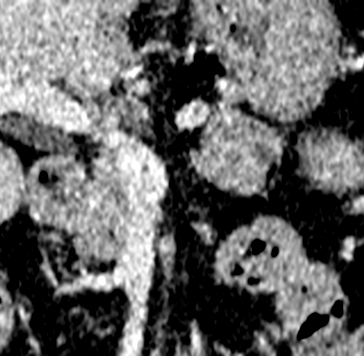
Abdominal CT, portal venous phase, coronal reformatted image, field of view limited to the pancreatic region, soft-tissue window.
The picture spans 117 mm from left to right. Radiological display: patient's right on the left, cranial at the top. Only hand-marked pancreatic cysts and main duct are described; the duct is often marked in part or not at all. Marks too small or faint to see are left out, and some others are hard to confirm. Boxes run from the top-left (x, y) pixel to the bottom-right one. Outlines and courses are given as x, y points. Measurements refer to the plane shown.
On this image: This plane shows a cystic lesion in the pancreas, about 4 mm. It lies about 7 mm from the main duct. The main pancreatic duct is cut across, about 3 mm wide. Cyst at (111, 233). Position of the main duct: (117, 193).
Impression: 4 mm cystic lesion in the pancreas. Main duct up to about 3 mm wide where seen.